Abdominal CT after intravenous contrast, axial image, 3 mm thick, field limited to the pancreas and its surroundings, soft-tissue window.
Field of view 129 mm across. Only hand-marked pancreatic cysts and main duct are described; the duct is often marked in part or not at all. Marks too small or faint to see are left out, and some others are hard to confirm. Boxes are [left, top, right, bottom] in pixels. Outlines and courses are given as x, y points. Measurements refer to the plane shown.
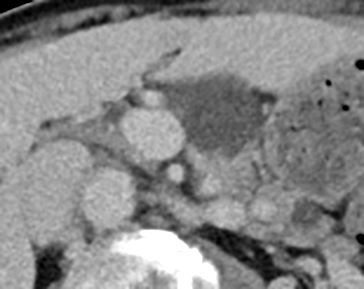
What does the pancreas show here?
This slice shows three cystic areas. From left to right on the picture: The first is about 5 mm. The second measures about 3.1 x 2.9 cm. The third measures about 11 by 10 mm. The first and second are parts of one lesion that join on other planes. The third measures about 5 HU, against about 60 HU in the tissue around it. First area at [107, 109, 119, 119]. Second area: [178, 73, 262, 159]. Third area at [291, 201, 320, 230].